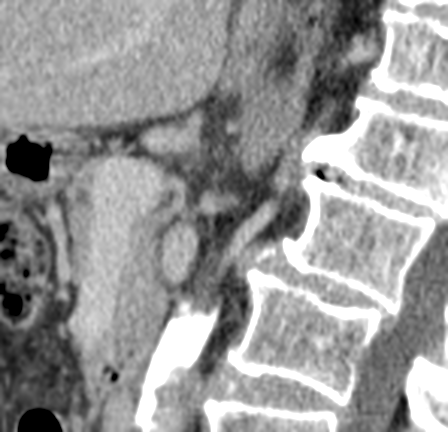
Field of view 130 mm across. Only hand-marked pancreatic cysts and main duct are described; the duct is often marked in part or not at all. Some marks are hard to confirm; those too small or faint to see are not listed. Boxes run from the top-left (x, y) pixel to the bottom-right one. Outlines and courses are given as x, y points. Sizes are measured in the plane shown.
Contrast-enhanced CT of the pancreas, sagittal reformatted image, 3 mm slab, abdominal window (level 40, width 350 HU).
FINDINGS: No pancreatic cyst is seen on this plane. The main duct crosses this plane, about 3 mm in caliber. Main duct at (82, 197).
Summary: Main pancreatic duct up to about 3 mm in this view.